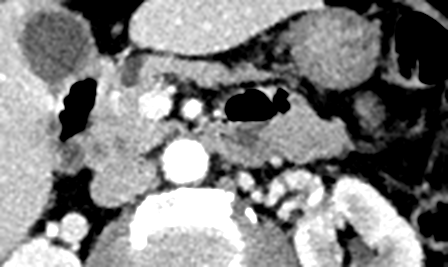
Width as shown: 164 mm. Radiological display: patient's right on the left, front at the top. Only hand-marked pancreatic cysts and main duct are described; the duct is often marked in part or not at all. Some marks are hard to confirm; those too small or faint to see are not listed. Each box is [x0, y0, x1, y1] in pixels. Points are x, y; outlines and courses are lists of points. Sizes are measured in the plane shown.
CT of the pancreas, axial image, abdominal window (level 50, width 250 HU).
FINDINGS: There is a pancreatic cyst, measuring about 13 by 8 mm on this slice. It measures about 20 HU. The main duct crosses this plane, about 4 mm in diameter. The edge of the cyst runs through 138,56 141,56 143,59 142,65 138,71 138,80 135,84 126,86 121,81 121,66 126,59. Position of the main duct: (120, 142).
Summary: Pancreatic cyst. Main duct up to about 4 mm wide where seen.